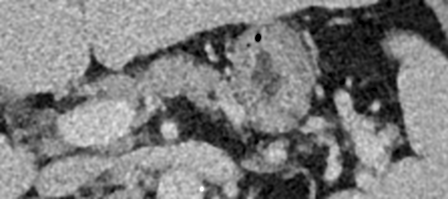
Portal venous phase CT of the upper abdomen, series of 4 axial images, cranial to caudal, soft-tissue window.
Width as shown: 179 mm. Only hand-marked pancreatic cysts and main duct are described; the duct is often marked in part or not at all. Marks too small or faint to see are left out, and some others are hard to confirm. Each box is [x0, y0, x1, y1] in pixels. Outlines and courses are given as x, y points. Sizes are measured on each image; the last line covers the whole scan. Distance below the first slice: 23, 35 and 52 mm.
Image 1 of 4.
There is a pancreatic cystic lesion, measuring about 4 mm on this slice. Cyst: (211, 95).
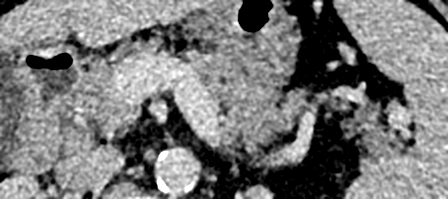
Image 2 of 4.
There is a pancreatic cystic lesion, measuring about 4 mm on this slice. Position of the cyst: (222, 79).
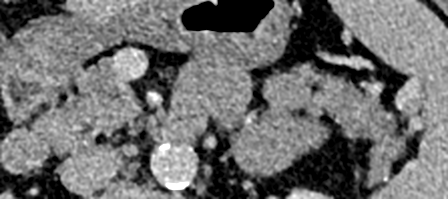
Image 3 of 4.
There is a pancreatic cystic lesion, measuring about 6 by 4 mm on this slice. Cyst: [310, 82, 321, 94].
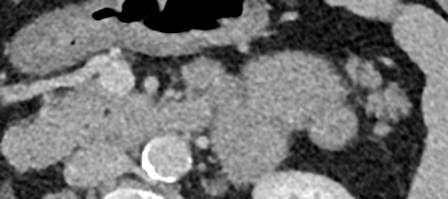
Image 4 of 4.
A cystic lesion is seen in the pancreas; it measures about 3 mm here. Position of the cyst: (107, 112).
Summary: Four pancreatic cysts; the largest measures up to 7 mm.